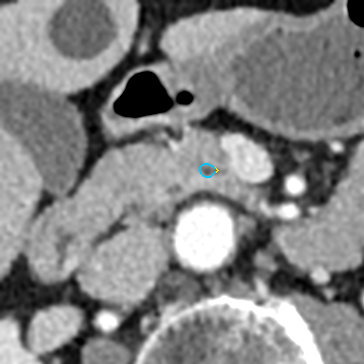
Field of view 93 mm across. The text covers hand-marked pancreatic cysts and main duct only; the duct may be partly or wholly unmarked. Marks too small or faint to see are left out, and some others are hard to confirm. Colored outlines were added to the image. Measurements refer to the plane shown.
Contrast-enhanced CT of the pancreas, axial image, field of view limited to the pancreatic region, soft-tissue window.
Findings: The structure outlined in blue is a cystic lesion of the pancreas. This slice shows a cystic lesion in the pancreas, about 4 mm.
Conclusion: Pancreatic cystic lesion.